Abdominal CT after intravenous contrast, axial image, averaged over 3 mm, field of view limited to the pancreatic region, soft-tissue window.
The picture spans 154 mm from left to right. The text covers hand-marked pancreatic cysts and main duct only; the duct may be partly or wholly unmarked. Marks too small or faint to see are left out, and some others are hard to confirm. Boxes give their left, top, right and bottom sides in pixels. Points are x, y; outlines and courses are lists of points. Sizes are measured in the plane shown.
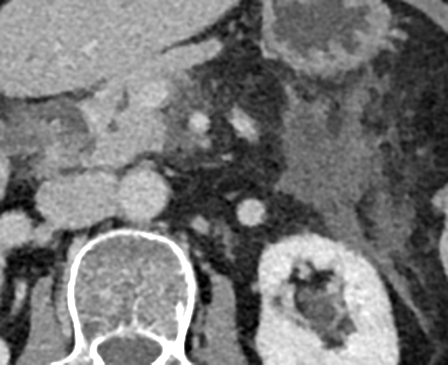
Description: No pancreatic cyst is seen on this slice. The main duct is cut in two separate segments on this slice, about 4 mm wide. First duct segment at (112, 125). Position of the second duct segment: (124, 102).
Conclusion: Main duct up to about 4 mm wide where seen.